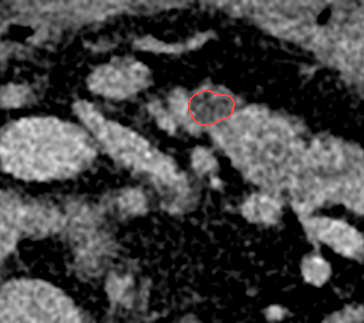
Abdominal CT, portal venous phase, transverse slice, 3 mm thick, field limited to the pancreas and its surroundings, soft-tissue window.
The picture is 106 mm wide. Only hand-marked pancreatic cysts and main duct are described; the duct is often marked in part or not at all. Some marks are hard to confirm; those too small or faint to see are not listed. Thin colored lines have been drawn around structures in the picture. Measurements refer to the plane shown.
The red outline marks a pancreatic cyst. This slice shows a cyst in the pancreas, about 13 x 10 mm. Its attenuation is about 5 HU.